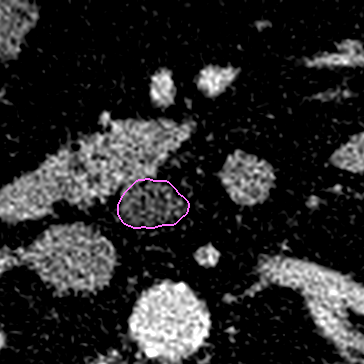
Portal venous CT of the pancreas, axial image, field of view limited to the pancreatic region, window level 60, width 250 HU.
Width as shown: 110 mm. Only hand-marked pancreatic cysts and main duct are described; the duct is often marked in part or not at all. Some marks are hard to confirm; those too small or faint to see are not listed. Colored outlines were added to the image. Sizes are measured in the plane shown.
{"outlines": "The pink outline marks a pancreatic cyst.", "cysts": "A cystic lesion is seen in the pancreas; it measures about 21 by 14 mm here.", "measurements": "It measures about 5 HU.", "impression": "Cystic lesion in the pancreas."}